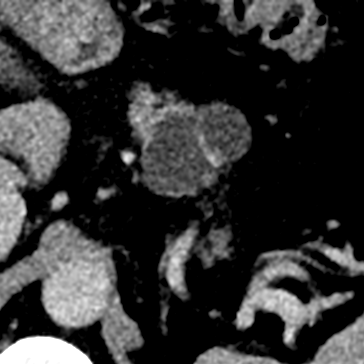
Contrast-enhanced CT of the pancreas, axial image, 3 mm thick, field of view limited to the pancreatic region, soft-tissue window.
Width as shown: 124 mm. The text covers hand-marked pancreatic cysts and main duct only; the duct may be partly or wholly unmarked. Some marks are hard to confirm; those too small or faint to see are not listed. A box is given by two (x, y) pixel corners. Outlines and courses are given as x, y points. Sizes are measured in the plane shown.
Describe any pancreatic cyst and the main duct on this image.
Pancreatic cyst, about 4.0 x 2.6 cm in this plane. Its attenuation is about 10 HU. Outline of the cyst: (210, 108) (230, 109) (246, 124) (248, 132) (248, 145) (246, 149) (239, 157) (233, 160) (224, 160) (213, 152) (202, 138) (200, 147) (213, 167) (213, 172) (206, 174) (199, 186) (190, 191) (168, 195) (157, 193) (143, 181) (142, 160) (156, 125) (169, 114) (189, 114) (200, 118).